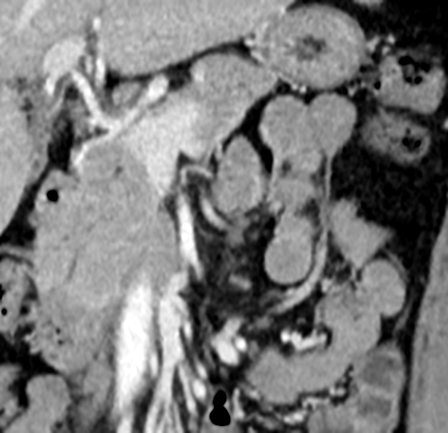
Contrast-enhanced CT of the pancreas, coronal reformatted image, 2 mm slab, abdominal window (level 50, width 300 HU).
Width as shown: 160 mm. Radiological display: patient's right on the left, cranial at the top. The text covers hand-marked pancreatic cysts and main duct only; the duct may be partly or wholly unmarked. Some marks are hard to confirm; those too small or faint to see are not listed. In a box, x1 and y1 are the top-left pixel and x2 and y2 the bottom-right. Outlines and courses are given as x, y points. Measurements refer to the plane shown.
Findings: This plane does not pass through a cyst. The main pancreatic duct meets this plane in three places, about 3 mm in diameter. Position of the first duct segment: (72, 268). Position of the second duct segment: (119, 169). Third duct segment: (241, 84).
IMPRESSION: Main pancreatic duct up to about 3 mm in this view.